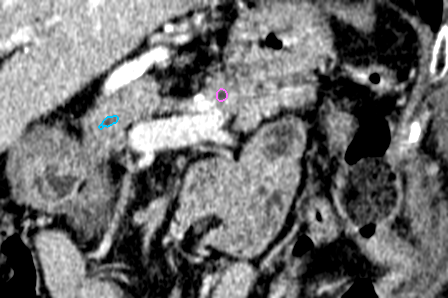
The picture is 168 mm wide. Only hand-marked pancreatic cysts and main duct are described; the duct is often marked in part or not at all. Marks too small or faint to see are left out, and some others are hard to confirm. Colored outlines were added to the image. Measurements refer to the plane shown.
Abdominal CT after intravenous contrast, coronal reformat, averaged over 2 mm, field of view limited to the pancreatic region, window level 50, width 250 HU.
The structure outlined in pink is a cystic lesion of the pancreas. The blue outline marks the main pancreatic duct. This plane shows a cyst in the pancreas, about 4 mm. The main duct crosses this plane, about 3 mm wide.